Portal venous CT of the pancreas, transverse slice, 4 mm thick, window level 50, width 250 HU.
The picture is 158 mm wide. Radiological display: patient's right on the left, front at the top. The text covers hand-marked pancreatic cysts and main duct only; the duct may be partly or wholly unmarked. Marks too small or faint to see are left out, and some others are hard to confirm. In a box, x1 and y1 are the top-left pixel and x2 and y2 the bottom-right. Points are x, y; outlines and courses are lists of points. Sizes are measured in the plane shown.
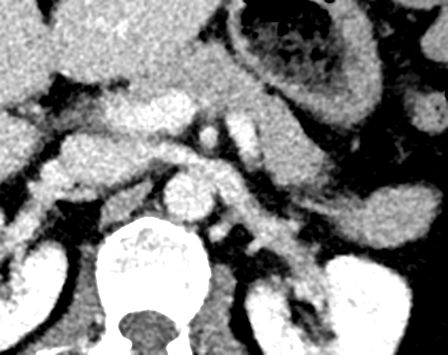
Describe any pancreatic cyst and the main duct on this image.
No pancreatic cyst is seen on this slice. The main duct crosses this plane, about 3 mm in caliber. Position of the main duct: (176, 84).